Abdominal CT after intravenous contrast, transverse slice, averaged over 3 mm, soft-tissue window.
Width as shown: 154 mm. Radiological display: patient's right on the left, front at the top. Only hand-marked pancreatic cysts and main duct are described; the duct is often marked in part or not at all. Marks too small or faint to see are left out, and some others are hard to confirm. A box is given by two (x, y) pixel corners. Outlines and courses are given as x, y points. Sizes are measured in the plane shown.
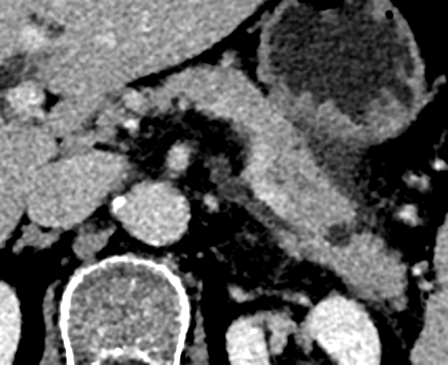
Description: There is a pancreatic cyst, measuring about 10 by 8 mm on this slice. Its attenuation is about 5 HU. Cyst: (325, 224)-(352, 245).
Impression: Cyst in the pancreas.